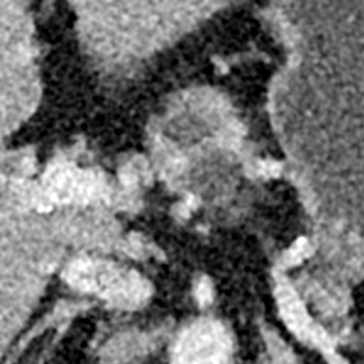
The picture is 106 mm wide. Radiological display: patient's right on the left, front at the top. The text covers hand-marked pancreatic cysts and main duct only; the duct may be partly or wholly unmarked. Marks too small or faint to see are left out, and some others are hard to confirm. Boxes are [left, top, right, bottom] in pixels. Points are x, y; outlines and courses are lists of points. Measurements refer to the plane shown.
CT of the pancreas, axial image, 3 mm thick, abdominal window (level 40, width 350 HU).
Description: A single pancreatic lesion appears as two separate cystic areas that join on other planes. From left to right on the picture: The first is about 14 x 11 mm. The second is about 14 by 12 mm. First part at [163, 109, 211, 146]. Position of the second part: [186, 152, 231, 194].
Summary: Pancreatic cystic lesion.